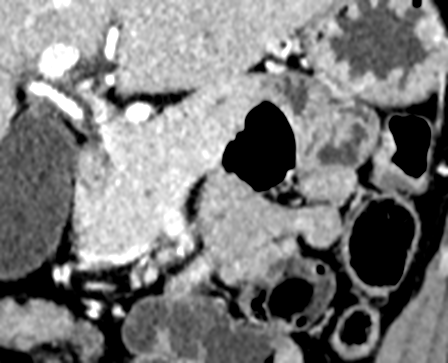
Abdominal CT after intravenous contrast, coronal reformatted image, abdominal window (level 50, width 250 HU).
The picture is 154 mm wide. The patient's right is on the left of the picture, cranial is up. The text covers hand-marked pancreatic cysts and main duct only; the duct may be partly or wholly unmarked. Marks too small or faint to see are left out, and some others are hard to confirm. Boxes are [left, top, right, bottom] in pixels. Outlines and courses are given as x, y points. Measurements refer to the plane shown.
{"cysts": "No pancreatic cyst is seen on this plane.", "main duct": "The main duct is cut in two separate segments on this plane, about 3 mm in diameter.", "position": "First duct segment at (147, 192). Position of the second duct segment: (220, 101).", "impression": "Main pancreatic duct up to about 3 mm in this view."}